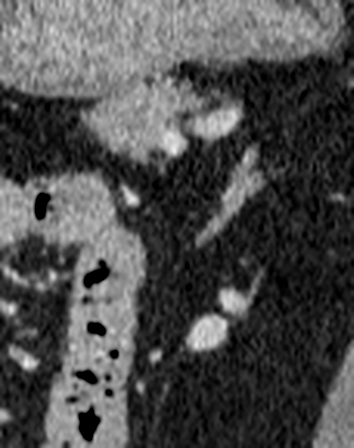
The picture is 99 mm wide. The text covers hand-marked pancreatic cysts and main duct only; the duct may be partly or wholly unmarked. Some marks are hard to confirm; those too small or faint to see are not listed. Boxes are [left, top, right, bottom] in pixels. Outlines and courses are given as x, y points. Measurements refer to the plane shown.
Abdominal CT, portal venous phase, sagittal reformatted image, field of view limited to the pancreatic region, window level 40, width 350 HU.
{"cysts": "No pancreatic cyst is seen on this plane.", "main duct": "The main pancreatic duct is cut across, about 2 mm in diameter.", "position": "Position of the main duct: (146, 106).", "impression": "Main duct up to about 2 mm wide where seen."}